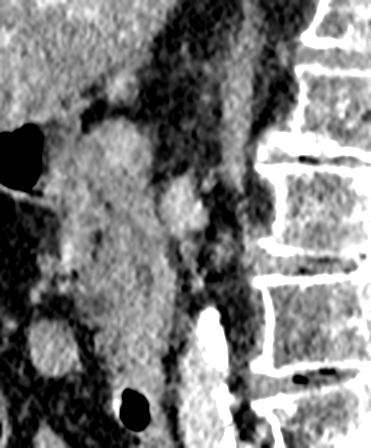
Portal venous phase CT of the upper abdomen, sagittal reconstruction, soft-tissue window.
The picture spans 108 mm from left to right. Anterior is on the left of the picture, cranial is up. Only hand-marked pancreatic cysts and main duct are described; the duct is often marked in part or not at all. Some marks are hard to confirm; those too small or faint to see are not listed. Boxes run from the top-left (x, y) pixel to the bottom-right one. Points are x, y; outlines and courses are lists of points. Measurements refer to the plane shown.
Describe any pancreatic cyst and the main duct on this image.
No pancreatic cyst is seen on this plane. The main pancreatic duct is cut across, about 3 mm wide. Main duct at (98, 236).